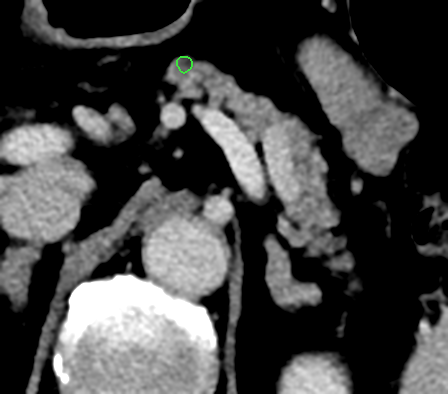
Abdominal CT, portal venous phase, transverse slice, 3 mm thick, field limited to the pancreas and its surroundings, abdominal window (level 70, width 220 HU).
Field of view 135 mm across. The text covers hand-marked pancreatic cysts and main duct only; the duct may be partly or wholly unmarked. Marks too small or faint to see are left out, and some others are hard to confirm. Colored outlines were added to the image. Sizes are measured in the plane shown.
The structure outlined in green is a cystic lesion of the pancreas. This slice shows a cyst in the pancreas, about 4 mm.